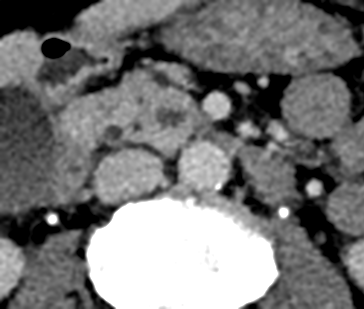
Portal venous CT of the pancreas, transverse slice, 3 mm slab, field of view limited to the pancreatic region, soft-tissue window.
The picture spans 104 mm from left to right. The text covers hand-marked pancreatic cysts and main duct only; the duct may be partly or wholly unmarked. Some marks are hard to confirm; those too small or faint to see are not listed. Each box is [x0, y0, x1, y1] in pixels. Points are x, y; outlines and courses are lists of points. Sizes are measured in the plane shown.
FINDINGS: There is a pancreatic cyst, measuring about 9 x 5 mm on this slice. The main duct crosses this plane, about 2 mm in caliber. Cyst: [156, 108, 185, 126]. Position of the main duct: (135, 126).
Conclusion: Pancreatic cyst. Main pancreatic duct up to about 2 mm in this view.